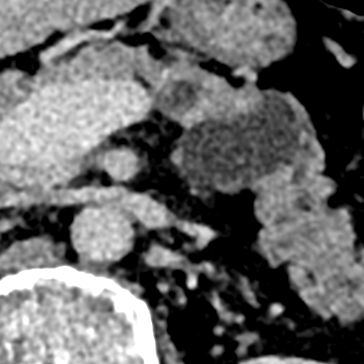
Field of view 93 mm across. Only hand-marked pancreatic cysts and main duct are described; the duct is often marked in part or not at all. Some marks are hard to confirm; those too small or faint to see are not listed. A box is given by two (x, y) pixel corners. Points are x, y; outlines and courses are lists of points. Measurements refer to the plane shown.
Portal venous phase CT of the upper abdomen, axial slice, soft-tissue window.
Two pancreatic cystic lesions are seen on this slice. They are listed from left to right on the picture. The first is about 10 by 8 mm. The second is about 33 by 20 mm. The second measures about 5 HU. The main pancreatic duct meets this plane in four places, about 4 mm in diameter. First cyst: (165, 80)-(198, 111). Second cyst at (178, 94)-(306, 194). First duct segment: (298, 174). Position of the second duct segment: (302, 203). Third duct segment at (308, 233). Fourth duct segment: (349, 283).